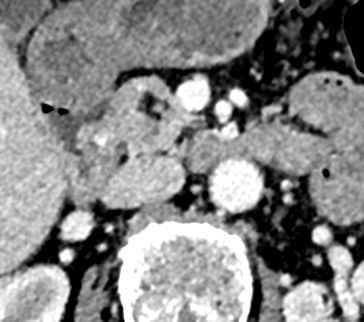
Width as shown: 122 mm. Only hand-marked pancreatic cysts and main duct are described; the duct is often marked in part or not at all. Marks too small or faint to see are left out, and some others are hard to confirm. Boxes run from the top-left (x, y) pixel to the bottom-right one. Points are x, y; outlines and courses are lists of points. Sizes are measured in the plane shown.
Portal venous phase CT of the upper abdomen, transverse slice, window level 50, width 250 HU.
On this image: A single pancreatic lesion appears as two separate cystic areas that join on other planes. From left to right on the picture: The first measures about 10 x 8 mm. The second is about 3 mm. The main duct crosses this plane, about 2 mm in caliber. Position of the first part: (137, 92) to (160, 120). Second part: (165, 104). Main duct at (155, 131).
Conclusion: Pancreatic cystic lesion. Main duct up to about 2 mm wide where seen.